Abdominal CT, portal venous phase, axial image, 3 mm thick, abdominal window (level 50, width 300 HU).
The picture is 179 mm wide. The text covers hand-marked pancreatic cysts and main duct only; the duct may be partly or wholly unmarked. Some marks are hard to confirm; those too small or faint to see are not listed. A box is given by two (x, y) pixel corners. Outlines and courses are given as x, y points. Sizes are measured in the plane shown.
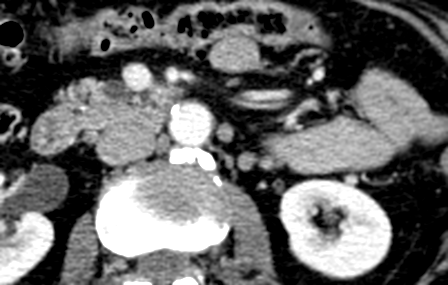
There is a pancreatic cystic lesion, measuring about 9 by 7 mm on this slice. It measures about 20 HU. Cyst at (104, 80)-(124, 99).